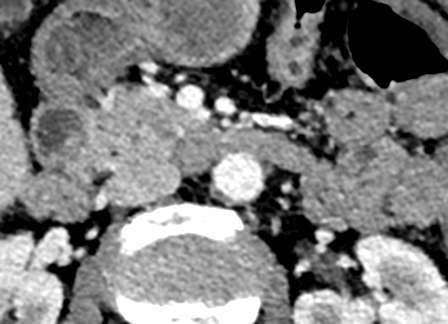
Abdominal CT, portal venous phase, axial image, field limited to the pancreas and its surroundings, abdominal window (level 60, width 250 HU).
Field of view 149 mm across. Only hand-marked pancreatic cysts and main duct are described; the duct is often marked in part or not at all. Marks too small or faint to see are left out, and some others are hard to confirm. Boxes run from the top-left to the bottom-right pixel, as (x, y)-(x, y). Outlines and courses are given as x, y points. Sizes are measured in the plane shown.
- Cysts: This slice does not pass through a cyst.
- Main duct: The main pancreatic duct is cut across, about 3 mm wide.
- Position: Position of the main duct: (133, 137).
- Impression: Main duct up to about 3 mm wide where seen.